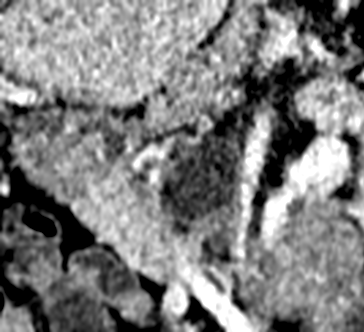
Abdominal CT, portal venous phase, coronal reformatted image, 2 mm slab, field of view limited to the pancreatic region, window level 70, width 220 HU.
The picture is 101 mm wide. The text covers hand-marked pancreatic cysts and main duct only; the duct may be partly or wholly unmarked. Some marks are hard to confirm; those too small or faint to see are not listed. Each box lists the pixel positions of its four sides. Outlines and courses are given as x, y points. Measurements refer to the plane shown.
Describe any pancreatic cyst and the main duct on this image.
Pancreatic cyst, about 33 x 21 mm in this plane. It measures about 10 HU. The main pancreatic duct is cut across, about 3 mm in caliber. The edge of the cyst runs through (232, 131) (244, 138) (234, 145) (239, 153) (236, 200) (223, 203) (217, 211) (200, 219) (187, 232) (175, 233) (159, 216) (159, 203) (163, 190) (161, 177) (181, 158) (173, 146) (175, 142) (191, 145) (207, 136). Main duct: (330, 100).